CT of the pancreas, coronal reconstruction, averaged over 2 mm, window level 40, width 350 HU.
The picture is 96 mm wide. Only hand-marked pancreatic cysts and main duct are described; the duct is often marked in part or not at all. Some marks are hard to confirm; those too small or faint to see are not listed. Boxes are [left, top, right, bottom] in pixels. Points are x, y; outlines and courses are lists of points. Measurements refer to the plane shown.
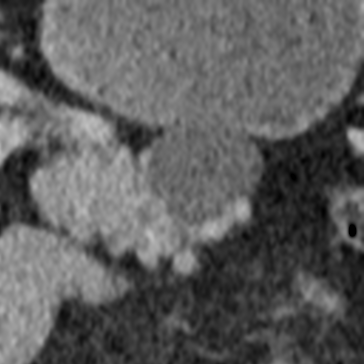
Findings: This plane shows a cystic lesion in the pancreas, about 31 by 28 mm. It measures about 10 HU. Position of the cyst: [147, 118, 261, 226].
Conclusion: Pancreatic cystic lesion.